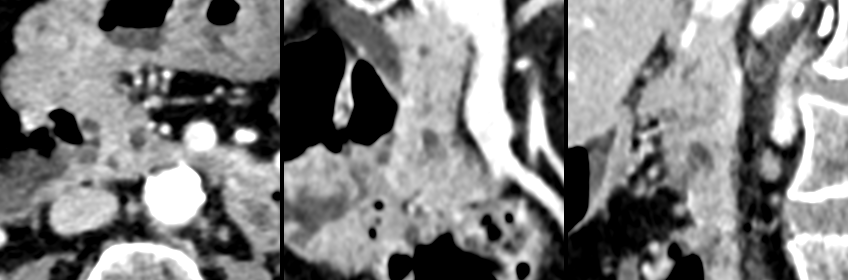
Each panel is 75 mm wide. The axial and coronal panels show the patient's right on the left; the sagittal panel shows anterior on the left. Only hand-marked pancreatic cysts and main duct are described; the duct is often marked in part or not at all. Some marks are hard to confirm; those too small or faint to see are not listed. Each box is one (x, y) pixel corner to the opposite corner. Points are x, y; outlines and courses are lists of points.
CT of the pancreas, three planes through a lesion (from the left: axial, coronal, sagittal), window level 50, width 300 HU.
FINDINGS: All three panels show a cyst in the pancreas. Here it spans about 5 mm from side to side, 8 mm from front to back and 13 mm from top to bottom. Part of it lies outside these three planes; its longest dimension is about 16 mm. The main pancreatic duct is visible on the coronal and sagittal panels, about 3 mm wide. Position of the cyst on the axial panel: (129, 127) to (144, 149). Cyst on the coronal panel: (422, 130) to (438, 157). The edge of the cyst on the sagittal panel runs through 695,142 702,145 708,152 711,167 709,169 700,165 695,171 688,173 686,176 686,188 683,187 682,177 686,171 685,162 690,146.
Conclusion: 16 mm cyst in the pancreas.